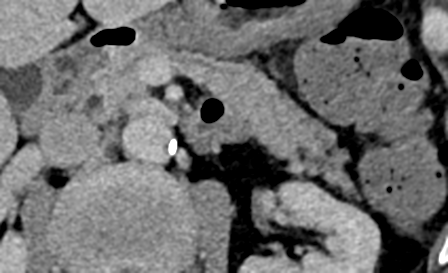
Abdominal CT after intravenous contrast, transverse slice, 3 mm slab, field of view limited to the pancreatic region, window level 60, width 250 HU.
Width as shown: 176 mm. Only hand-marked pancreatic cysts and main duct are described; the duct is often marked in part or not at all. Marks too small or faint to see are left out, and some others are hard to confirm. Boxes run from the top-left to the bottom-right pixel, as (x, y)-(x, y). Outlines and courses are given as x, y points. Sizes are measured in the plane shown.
FINDINGS: No pancreatic cyst is seen on this slice. The main pancreatic duct runs in this plane for about 15 mm, about 3 mm in diameter. Course of the main duct: (194, 61) (220, 70).
Conclusion: Main duct up to about 3 mm wide where seen.